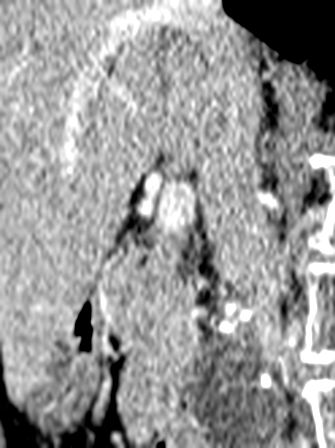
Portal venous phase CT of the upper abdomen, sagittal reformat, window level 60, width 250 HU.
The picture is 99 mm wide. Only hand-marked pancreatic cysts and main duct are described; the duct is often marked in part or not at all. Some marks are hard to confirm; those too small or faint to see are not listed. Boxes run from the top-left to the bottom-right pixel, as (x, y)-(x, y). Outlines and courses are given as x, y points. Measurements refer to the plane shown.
- Cysts: There is a pancreatic cystic lesion, measuring about 7 by 6 mm on this plane.
- Position: Cyst at (133, 231)-(156, 249).
- Impression: Pancreatic cystic lesion.